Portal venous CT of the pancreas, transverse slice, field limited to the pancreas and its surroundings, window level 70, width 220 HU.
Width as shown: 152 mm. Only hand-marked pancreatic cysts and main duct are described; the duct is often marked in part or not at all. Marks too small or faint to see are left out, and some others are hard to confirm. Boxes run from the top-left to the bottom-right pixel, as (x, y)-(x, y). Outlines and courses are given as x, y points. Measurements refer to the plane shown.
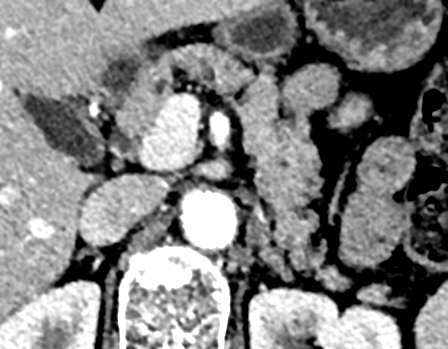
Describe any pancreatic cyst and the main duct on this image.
This slice does not pass through a cyst. The main pancreatic duct meets this plane in three places, about 3 mm wide. Position of the first duct segment: (160, 85). Second duct segment: (273, 125). Position of the third duct segment: (283, 163).